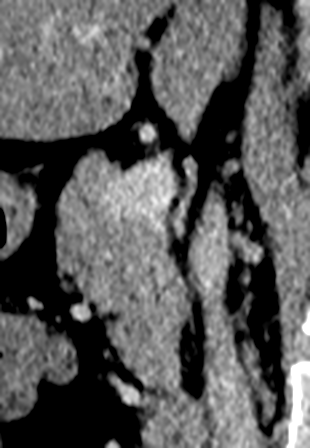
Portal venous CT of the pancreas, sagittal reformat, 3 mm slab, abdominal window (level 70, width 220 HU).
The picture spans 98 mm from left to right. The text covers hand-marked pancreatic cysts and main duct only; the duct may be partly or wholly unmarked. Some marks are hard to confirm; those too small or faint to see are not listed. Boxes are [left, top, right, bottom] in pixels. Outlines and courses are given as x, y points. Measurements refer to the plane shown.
Findings: This plane does not pass through a cyst. The main duct crosses this plane, about 2 mm in diameter. Position of the main duct: (83, 195).
IMPRESSION: Main duct up to about 2 mm wide where seen.